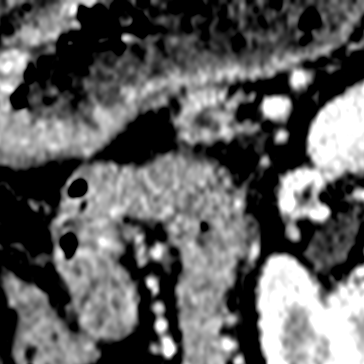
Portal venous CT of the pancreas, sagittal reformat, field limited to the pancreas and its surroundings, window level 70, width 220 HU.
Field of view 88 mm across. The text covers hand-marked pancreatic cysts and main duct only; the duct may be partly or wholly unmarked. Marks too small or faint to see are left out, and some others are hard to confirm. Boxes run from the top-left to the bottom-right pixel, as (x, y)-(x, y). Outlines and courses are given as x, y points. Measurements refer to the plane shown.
A cystic lesion is seen in the pancreas; it measures about 7 x 5 mm here. Cyst: (194, 113)-(218, 133).